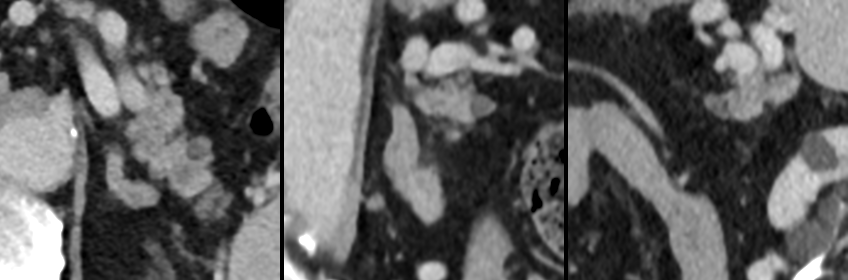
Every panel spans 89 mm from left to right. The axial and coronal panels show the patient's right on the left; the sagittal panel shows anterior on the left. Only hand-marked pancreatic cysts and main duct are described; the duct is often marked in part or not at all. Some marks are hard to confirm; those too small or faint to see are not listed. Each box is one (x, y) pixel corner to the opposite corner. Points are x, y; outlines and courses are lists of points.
Contrast-enhanced CT of the pancreas, axial, coronal and sagittal images through one lesion, left to right, abdominal window (level 40, width 350 HU).
All three panels show a cystic lesion in the pancreas. On these planes it measures about 6 mm transverse, 7 mm anteroposterior and 7 mm craniocaudal. Its longest diameter on these planes runs obliquely and is about 9 mm. The panels also cut one other cystic lesion. Cyst on the axial panel at (187, 141) to (205, 160). Cyst on the coronal panel at (471, 95) to (489, 115). Cyst on the sagittal panel: (709, 95) to (731, 117).